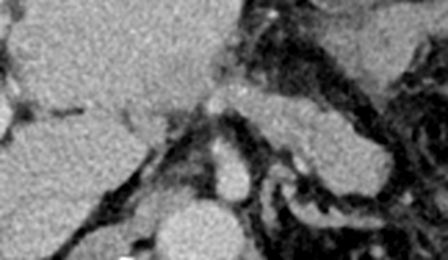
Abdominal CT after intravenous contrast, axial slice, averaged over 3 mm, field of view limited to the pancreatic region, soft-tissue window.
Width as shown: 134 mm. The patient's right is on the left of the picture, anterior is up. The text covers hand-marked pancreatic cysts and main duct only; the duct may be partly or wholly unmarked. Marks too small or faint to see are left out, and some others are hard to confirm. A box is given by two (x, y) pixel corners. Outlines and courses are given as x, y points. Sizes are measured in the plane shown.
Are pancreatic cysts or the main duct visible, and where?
No pancreatic cyst is seen on this slice. The main duct can be followed for about 8 mm on this slice, about 2 mm in diameter. The main duct runs through (299, 122) (314, 128).